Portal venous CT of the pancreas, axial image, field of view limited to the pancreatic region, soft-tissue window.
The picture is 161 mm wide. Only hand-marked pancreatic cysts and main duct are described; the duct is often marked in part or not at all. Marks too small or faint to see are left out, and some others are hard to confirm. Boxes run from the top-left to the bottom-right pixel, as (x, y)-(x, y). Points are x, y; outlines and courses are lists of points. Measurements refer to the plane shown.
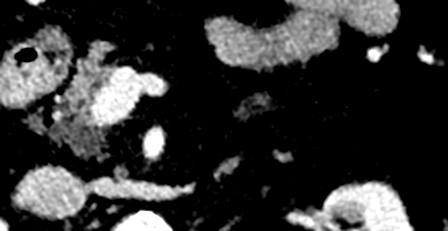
FINDINGS: This slice shows a cyst in the pancreas, about 20 by 10 mm. It measures about 15 HU. The main pancreatic duct is cut across, about 2 mm in diameter. The edge of the cyst runs through (56, 125) (59, 125) (64, 129) (72, 132) (75, 132) (82, 127) (98, 130) (103, 137) (100, 144) (100, 152) (98, 154) (87, 154) (69, 139) (58, 139) (52, 131) (52, 128). Main duct: (95, 85).
IMPRESSION: Cyst in the pancreas. Main pancreatic duct up to about 2 mm in this view.